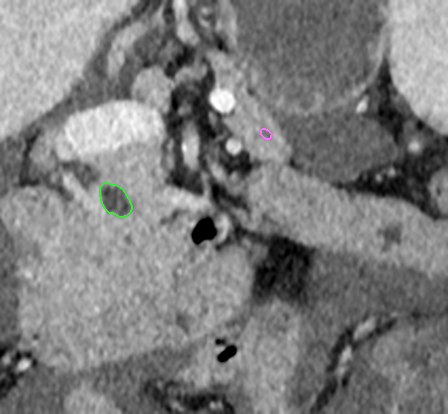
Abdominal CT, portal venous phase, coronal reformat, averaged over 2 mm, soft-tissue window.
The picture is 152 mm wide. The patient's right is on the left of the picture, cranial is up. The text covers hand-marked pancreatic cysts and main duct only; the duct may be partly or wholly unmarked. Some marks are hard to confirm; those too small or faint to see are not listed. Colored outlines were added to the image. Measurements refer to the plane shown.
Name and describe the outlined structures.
The green outline marks a pancreatic cyst. The structure outlined in pink is the main pancreatic duct. There is a pancreatic cystic lesion, measuring about 13 by 8 mm on this plane. Its attenuation is about 5 HU; the surrounding tissue measures about 90 HU. The main duct crosses this plane, about 3 mm in diameter.